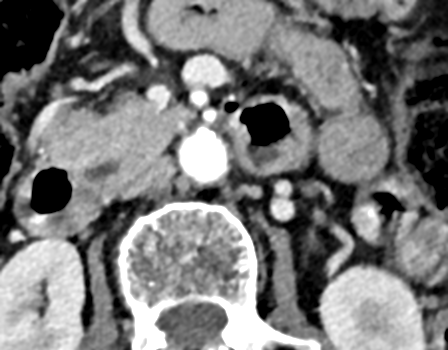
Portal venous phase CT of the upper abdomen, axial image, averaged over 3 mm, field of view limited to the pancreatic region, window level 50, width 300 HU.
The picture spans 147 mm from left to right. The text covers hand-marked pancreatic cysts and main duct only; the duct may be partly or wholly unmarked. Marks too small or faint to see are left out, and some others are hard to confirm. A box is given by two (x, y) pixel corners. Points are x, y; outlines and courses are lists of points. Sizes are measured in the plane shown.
The main pancreatic duct runs in this plane for about 11 mm, about 4 mm wide. The main duct runs through (89, 173) (112, 166).